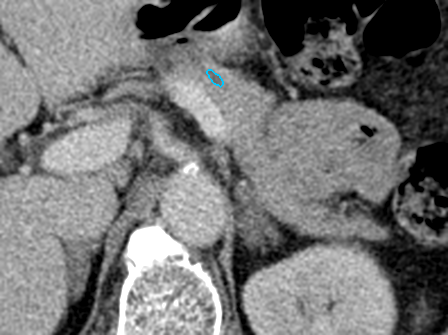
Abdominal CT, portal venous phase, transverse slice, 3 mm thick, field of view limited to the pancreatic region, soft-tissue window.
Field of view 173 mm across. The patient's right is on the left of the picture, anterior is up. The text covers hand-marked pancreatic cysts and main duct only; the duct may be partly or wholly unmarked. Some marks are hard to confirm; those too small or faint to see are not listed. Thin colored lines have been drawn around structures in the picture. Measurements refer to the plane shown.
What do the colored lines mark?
The blue outline marks the main pancreatic duct. This slice does not pass through a cyst. The main duct crosses this plane, about 3 mm wide.